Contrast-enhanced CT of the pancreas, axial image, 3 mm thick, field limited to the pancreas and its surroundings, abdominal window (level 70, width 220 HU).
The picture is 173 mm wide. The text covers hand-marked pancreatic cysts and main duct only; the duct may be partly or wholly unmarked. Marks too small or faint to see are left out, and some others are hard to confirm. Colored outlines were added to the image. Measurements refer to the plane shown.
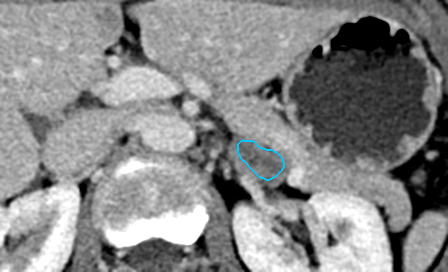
The structure outlined in blue is the main pancreatic duct. No pancreatic cyst is seen on this slice. The main pancreatic duct is cut across, 12 to 14 mm in caliber.